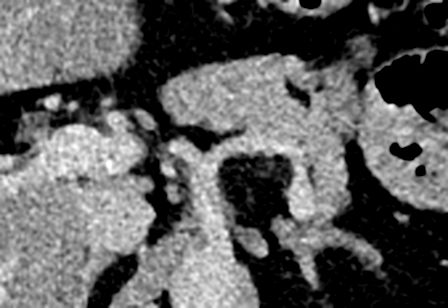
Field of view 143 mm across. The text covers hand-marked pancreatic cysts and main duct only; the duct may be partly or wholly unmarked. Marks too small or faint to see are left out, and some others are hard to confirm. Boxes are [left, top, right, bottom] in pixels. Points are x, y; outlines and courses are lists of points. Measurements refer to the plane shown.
Abdominal CT after intravenous contrast, transverse slice, window level 50, width 250 HU.
This slice does not pass through a cyst. A 6 mm stretch of the main pancreatic duct lies in the plane, about 2 mm wide. The main duct runs through 226,85 232,89.